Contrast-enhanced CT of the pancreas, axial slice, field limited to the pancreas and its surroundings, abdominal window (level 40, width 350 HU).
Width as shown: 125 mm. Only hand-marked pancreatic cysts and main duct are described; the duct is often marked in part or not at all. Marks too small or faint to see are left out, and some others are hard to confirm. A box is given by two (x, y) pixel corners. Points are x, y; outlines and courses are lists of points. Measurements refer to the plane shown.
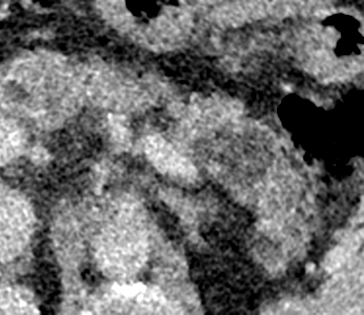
Findings: Four pancreatic cysts are seen on this slice. From left to right on the picture: The first measures about 10 x 6 mm. The second measures about 2.9 x 2.2 cm. The third measures about 11 by 8 mm. The fourth is about 4 mm. The second measures about 5 HU. The attenuation of the third is about -5 HU. First cyst: (3, 80)-(28, 102). Position of the second cyst: (191, 128)-(274, 189). Third cyst at (251, 234)-(281, 258). Position of the fourth cyst: (296, 235).
Impression: Four cystic lesions of the pancreas on this image.